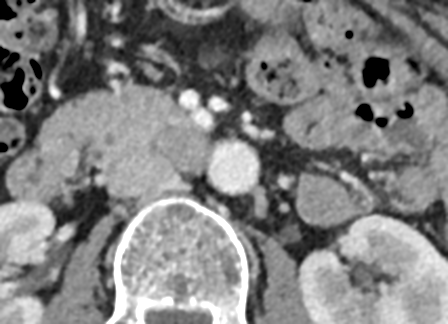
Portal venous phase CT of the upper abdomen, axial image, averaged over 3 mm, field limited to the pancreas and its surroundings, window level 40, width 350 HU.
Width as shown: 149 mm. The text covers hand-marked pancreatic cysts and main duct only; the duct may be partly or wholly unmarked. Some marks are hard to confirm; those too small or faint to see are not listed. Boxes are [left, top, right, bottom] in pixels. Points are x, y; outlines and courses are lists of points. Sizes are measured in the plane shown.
- Cysts: No pancreatic cyst is seen on this slice.
- Main duct: The main duct crosses this plane, about 4 mm wide.
- Position: Position of the main duct: (109, 139).
- Impression: Main pancreatic duct up to about 4 mm in this view.